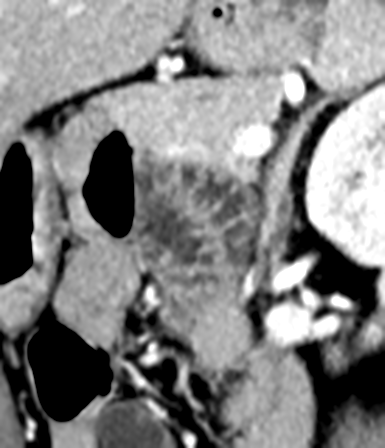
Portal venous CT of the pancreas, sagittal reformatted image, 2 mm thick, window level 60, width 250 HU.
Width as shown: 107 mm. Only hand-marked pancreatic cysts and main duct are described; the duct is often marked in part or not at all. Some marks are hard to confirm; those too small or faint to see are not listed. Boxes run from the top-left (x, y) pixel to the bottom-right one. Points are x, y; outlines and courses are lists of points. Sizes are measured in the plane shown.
On this image: No pancreatic cyst is seen on this plane. The main pancreatic duct is cut across, about 2 mm in caliber. Main duct at (207, 96).
Summary: Main duct up to about 2 mm wide where seen.